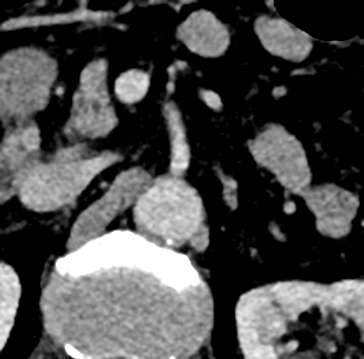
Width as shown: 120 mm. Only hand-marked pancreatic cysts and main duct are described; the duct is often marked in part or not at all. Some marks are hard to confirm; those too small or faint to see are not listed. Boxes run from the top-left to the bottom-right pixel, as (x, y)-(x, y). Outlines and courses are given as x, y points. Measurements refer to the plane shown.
Portal venous phase CT of the upper abdomen, axial image, field limited to the pancreas and its surroundings, abdominal window (level 60, width 250 HU).
A cyst is seen in the pancreas; it measures about 4 mm here. The main duct crosses this plane, about 3 mm wide. Cyst at (82, 102). Main duct: (95, 106).